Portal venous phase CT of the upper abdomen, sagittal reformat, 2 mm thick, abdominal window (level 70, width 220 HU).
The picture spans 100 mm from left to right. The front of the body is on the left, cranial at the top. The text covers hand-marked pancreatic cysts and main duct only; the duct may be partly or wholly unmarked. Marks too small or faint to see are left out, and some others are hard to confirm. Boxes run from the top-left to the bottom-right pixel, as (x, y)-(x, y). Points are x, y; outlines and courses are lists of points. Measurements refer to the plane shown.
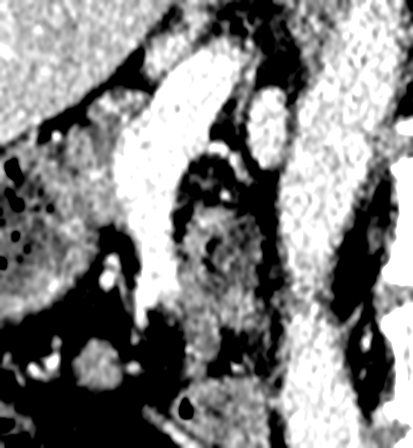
- Cysts: Pancreatic cyst, about 9 by 5 mm in this plane.
- Position: The edge of the cyst runs through (236, 232) (245, 232) (249, 235) (252, 242) (251, 251) (237, 253) (219, 251) (219, 242) (228, 239).
- Impression: Pancreatic cyst.